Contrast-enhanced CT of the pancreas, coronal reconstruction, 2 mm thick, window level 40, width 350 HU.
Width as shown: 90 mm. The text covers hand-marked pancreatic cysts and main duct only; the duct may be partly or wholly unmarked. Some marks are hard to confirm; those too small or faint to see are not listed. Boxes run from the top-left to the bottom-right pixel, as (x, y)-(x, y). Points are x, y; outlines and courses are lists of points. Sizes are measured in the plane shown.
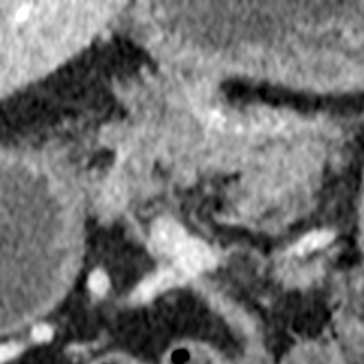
Pancreatic cyst, about 8 by 7 mm in this plane. Cyst: (139, 93)-(166, 122).